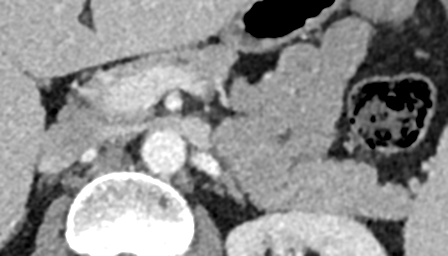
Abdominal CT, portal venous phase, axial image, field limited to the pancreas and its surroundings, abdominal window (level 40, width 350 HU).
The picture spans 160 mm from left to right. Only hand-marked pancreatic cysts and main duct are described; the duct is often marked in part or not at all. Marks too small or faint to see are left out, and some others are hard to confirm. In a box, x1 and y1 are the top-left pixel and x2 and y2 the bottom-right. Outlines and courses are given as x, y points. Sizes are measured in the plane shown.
FINDINGS: The main duct crosses this plane, about 2 mm wide. Main duct at (181, 60).
IMPRESSION: Main pancreatic duct up to about 2 mm in this view.